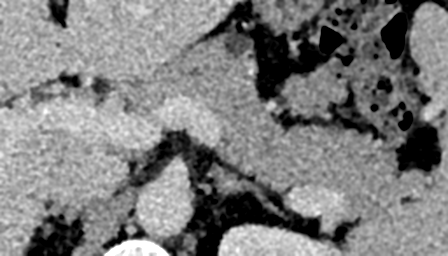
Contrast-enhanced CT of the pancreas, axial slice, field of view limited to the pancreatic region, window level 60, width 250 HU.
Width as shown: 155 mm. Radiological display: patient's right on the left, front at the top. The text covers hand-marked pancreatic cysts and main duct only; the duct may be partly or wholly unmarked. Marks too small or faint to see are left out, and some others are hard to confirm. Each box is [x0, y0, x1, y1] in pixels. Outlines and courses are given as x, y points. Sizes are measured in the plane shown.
Description: This slice shows a cystic lesion in the pancreas, about 10 by 9 mm. It lies about 11 mm from the main duct. The main pancreatic duct is cut across, about 2 mm in diameter. Outline of the cyst: 230,32 242,35 249,43 248,48 237,56 227,53 223,48 224,41. Position of the main duct: (194, 71).
Conclusion: Cystic lesion in the pancreas. Main pancreatic duct up to about 2 mm in this view.